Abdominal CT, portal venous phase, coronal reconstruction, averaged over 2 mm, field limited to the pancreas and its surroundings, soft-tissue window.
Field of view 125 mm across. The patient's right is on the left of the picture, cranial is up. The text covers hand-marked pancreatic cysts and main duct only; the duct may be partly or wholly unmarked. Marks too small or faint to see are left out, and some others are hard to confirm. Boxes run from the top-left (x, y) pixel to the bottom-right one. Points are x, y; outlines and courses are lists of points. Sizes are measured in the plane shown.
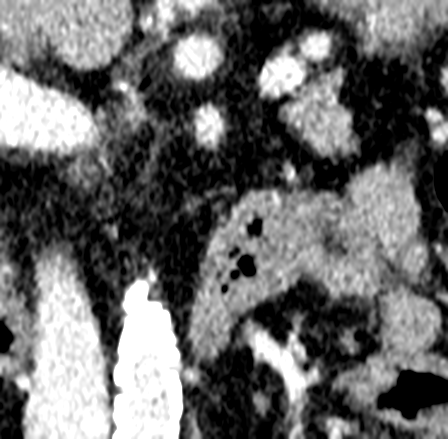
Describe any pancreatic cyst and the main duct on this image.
Pancreatic cystic lesion, about 5 mm in this plane. Position of the cyst: (131, 246).